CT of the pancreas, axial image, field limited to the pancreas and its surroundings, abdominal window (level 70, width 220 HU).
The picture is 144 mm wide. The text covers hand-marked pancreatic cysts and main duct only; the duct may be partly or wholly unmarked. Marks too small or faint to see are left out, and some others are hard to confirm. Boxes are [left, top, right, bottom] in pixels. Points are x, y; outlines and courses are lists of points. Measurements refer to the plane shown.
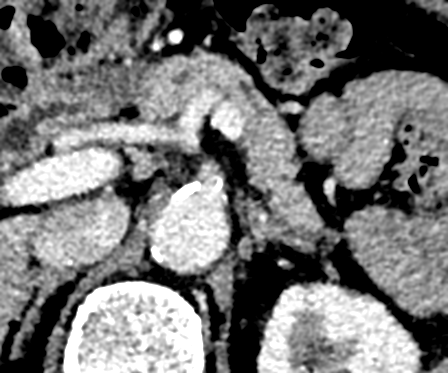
On this image: This slice does not pass through a cyst. The main pancreatic duct meets this plane in three places, about 3 mm wide. Position of the first duct segment: (183, 75). The second duct segment runs through 244,86 249,95. Position of the third duct segment: (259, 111).
Conclusion: Main pancreatic duct up to about 3 mm in this view.